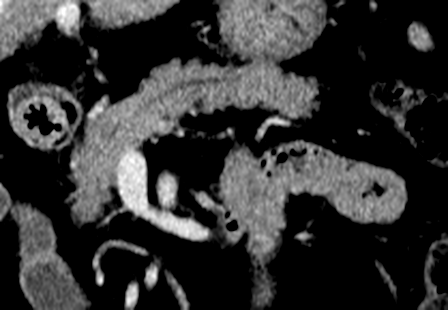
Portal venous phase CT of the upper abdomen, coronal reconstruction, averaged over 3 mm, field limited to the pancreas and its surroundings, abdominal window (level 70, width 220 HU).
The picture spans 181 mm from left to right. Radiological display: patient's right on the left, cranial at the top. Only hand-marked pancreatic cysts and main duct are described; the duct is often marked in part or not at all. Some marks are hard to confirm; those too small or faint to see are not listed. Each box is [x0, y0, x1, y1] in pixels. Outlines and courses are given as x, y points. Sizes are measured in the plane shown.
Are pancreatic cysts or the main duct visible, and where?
The main pancreatic duct meets this plane in three places, about 3 mm in diameter. First duct segment at (116, 129). Position of the second duct segment: (169, 91). Course of the third duct segment: 179,85 200,82 222,79.